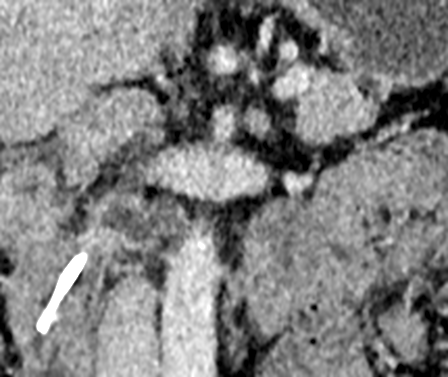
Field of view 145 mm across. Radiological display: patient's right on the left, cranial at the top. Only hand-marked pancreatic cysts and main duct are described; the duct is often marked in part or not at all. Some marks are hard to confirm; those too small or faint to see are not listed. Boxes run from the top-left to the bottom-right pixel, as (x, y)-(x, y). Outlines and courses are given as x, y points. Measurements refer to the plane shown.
Portal venous CT of the pancreas, coronal reformatted image, averaged over 2 mm, field of view limited to the pancreatic region, soft-tissue window.
FINDINGS: One pancreatic cystic lesion appears as two separate parts on this plane. From left to right on the picture: The first measures about 17 by 9 mm. The second measures about 4 mm. The attenuation of the first is about 15 HU. The first comes within 1 mm of the main duct here. The second comes within 1 mm of the main duct here. The main duct is cut in two separate segments on this plane, 2 to 4 mm in diameter. The edge of the first part runs through (114, 200) (119, 201) (124, 206) (135, 211) (147, 223) (147, 236) (136, 241) (128, 234) (112, 230) (103, 223) (103, 214) (110, 202). Second part: (162, 217). Course of the first duct segment: (163, 205) (174, 235). Second duct segment: (340, 105).
Summary: Pancreatic cystic lesion. Main pancreatic duct up to about 4 mm in this view.